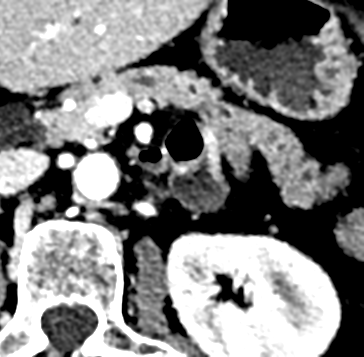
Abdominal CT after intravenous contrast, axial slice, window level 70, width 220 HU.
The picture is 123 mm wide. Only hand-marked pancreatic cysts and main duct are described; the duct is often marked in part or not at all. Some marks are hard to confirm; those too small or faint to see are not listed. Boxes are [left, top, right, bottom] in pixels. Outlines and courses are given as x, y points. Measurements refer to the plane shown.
FINDINGS: This slice shows a cyst in the pancreas, about 4 mm. A 7 mm stretch of the main pancreatic duct lies in the plane, about 2 mm in caliber. Cyst at (192, 89). Course of the main duct: 140,80 149,81.
IMPRESSION: Cyst in the pancreas. Main duct up to about 2 mm wide where seen.